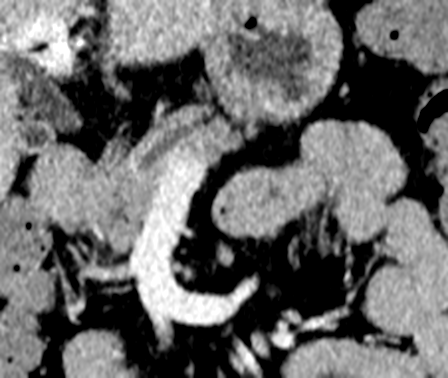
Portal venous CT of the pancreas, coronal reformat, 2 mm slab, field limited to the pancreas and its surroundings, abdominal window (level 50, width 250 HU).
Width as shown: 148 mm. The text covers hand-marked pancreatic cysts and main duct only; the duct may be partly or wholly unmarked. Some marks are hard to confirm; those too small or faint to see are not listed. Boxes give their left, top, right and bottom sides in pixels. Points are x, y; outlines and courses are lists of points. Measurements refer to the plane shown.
- Cysts: No pancreatic cyst is seen on this plane.
- Main duct: The main pancreatic duct meets this plane in two places, about 4 mm wide.
- Position: Course of the first duct segment: (145, 162) (157, 149) (178, 137). Position of the second duct segment: (186, 130).
- Impression: Main pancreatic duct up to about 4 mm in this view.